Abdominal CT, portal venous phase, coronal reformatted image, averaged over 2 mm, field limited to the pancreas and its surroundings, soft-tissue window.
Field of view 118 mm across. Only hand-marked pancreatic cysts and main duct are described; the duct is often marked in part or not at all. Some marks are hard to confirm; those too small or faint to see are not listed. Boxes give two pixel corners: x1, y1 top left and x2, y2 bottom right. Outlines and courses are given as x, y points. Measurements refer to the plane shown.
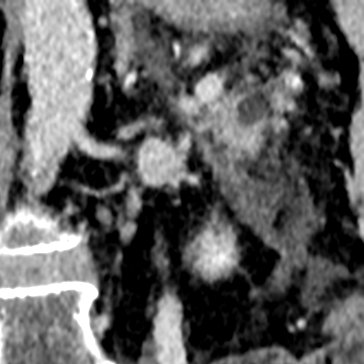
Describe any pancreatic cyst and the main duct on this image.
A cyst is seen in the pancreas; it measures about 14 by 9 mm here. Its attenuation is about 5 HU; the surrounding tissue measures about 65 HU. Cyst: x1=237 y1=89 x2=271 y2=126.